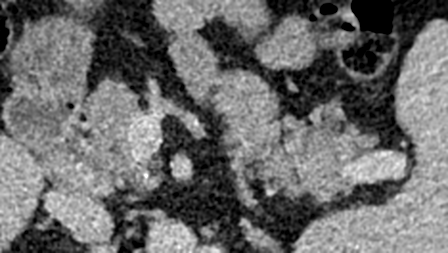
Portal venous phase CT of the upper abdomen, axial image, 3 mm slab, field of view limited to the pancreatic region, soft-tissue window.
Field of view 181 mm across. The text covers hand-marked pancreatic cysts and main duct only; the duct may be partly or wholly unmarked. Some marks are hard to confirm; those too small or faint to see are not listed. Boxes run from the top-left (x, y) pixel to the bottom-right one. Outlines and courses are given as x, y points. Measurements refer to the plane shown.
On this image: A cystic lesion is seen in the pancreas; it measures about 7 x 4 mm here. Position of the cyst: (108, 144) to (123, 156).
Conclusion: Pancreatic cystic lesion.